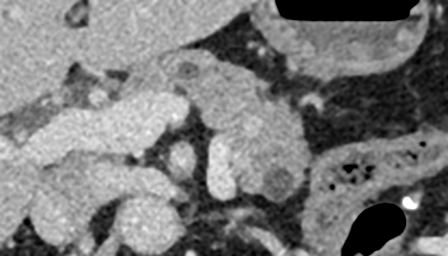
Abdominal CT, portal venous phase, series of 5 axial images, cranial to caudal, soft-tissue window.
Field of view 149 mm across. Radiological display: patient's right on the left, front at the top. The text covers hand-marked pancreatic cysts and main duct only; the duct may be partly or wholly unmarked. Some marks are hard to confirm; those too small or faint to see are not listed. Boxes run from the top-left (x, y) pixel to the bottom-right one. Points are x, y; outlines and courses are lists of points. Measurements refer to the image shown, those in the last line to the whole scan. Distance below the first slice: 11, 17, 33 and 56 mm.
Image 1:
This slice shows two cysts in the pancreas. They are listed from left to right on the picture. The first measures about 8 x 7 mm. The second is about 11 mm. Position of the first cyst: (178, 61) to (198, 79). Second cyst at (263, 167) to (294, 199).
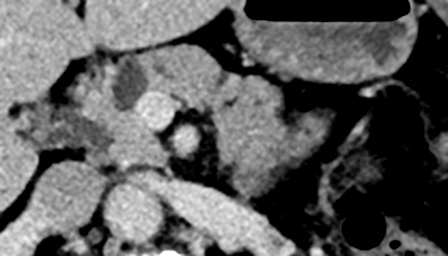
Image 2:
This slice shows a cyst in the pancreas, about 19 x 12 mm. Its attenuation is about 10 HU. The main pancreatic duct is cut across, about 3 mm wide. Position of the cyst: (112, 57) to (147, 111). Main duct at (158, 68).
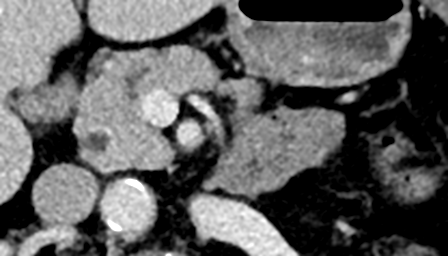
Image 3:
The main duct crosses this plane, about 2 mm wide. Position of the main duct: (144, 71).
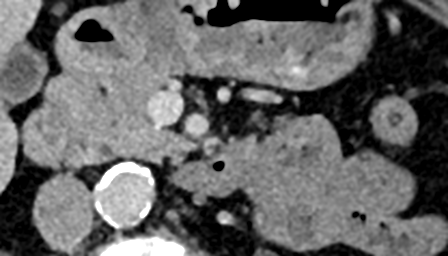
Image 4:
No pancreatic cyst is seen on this slice. The main duct crosses this plane, about 3 mm in caliber. Main duct: (104, 149).
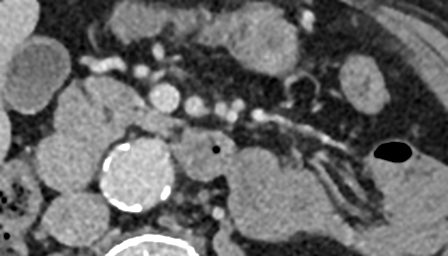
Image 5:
Pancreatic cyst, about 6 x 3 mm in this plane. Cyst: (103, 106) to (112, 122).
Impression: The largest cyst measures up to 19 mm. The main duct measures up to about 4 mm.